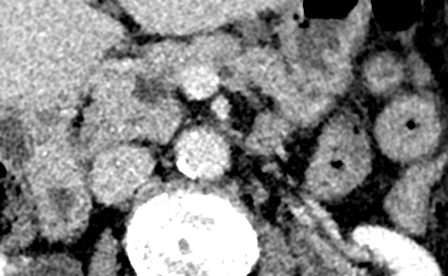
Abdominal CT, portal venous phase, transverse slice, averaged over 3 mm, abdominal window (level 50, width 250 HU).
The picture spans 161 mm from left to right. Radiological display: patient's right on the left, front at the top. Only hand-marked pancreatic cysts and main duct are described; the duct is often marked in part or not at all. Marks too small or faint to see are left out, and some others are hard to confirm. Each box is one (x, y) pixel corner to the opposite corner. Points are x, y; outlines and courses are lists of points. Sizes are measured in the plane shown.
Findings: A cystic lesion is seen in the pancreas; it measures about 13 x 12 mm here. It measures about 15 HU, against about 85 HU in the tissue around it. Cyst: (132, 76) to (165, 104).
Conclusion: Pancreatic cystic lesion.